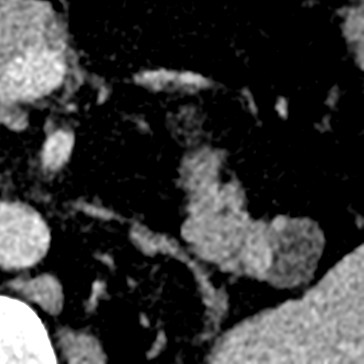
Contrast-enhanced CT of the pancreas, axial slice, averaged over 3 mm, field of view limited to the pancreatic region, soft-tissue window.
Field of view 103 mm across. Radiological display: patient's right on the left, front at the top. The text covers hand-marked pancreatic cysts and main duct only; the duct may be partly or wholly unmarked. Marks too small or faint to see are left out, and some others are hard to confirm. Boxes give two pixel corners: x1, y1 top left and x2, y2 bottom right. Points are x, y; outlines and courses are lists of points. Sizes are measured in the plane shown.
There are two pancreatic cysts in view. They are listed from left to right on the picture. The first is about 4 mm. The second measures about 19 by 13 mm. The second measures about 5 HU. First cyst at (51, 24). Position of the second cyst: x1=267 y1=226 x2=320 y2=286.